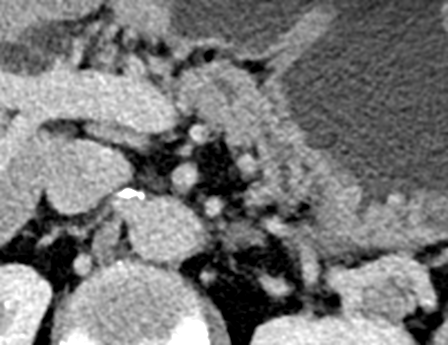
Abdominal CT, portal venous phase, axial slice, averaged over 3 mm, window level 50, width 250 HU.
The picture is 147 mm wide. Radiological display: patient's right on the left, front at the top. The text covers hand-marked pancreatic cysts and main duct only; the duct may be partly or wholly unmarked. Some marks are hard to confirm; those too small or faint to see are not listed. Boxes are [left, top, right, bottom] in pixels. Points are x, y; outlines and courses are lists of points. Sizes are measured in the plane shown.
This slice does not pass through a cyst. The main duct is cut in three separate segments on this slice, about 4 mm in caliber. First duct segment: (230, 92). Second duct segment at (266, 135). Course of the third duct segment: 282,164 286,187.